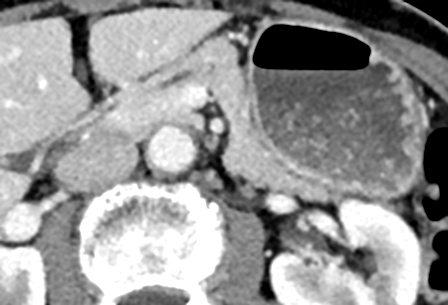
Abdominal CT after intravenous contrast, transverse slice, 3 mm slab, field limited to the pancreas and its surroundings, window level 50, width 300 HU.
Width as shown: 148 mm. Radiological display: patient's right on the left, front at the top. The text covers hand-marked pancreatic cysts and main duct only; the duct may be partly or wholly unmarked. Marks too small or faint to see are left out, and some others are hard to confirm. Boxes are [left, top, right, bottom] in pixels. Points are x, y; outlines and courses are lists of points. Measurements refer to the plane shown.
Findings: No pancreatic cyst is seen on this slice. A 13 mm stretch of the main pancreatic duct lies in the plane, about 3 mm in caliber. Course of the main duct: 161,85 185,74.
Summary: Main duct up to about 3 mm wide where seen.